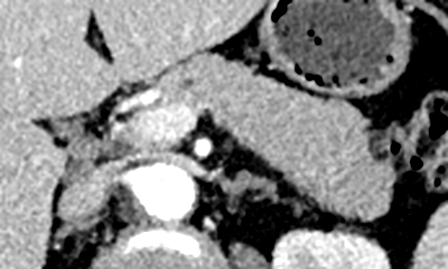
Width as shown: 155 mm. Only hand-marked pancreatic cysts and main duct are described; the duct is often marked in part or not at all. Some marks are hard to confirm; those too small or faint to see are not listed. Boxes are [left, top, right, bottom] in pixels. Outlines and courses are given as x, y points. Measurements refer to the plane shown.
CT of the pancreas, transverse slice, field limited to the pancreas and its surroundings, abdominal window (level 50, width 250 HU).
The main pancreatic duct is cut across, about 3 mm in caliber. Main duct at (187, 83).